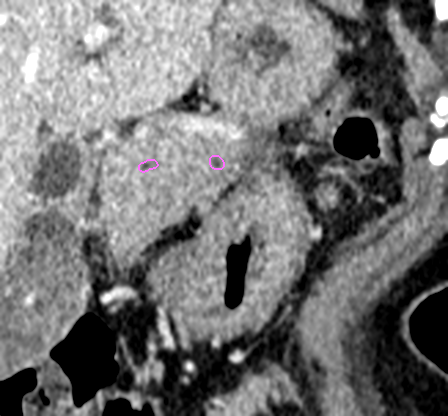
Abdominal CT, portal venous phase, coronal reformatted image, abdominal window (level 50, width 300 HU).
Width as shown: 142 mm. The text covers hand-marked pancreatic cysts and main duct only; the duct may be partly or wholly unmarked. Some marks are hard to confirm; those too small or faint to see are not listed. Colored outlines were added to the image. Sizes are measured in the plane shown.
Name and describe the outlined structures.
The structure outlined in pink is the main pancreatic duct. No pancreatic cyst is seen on this plane. The main pancreatic duct meets this plane in two places, about 3 mm wide.